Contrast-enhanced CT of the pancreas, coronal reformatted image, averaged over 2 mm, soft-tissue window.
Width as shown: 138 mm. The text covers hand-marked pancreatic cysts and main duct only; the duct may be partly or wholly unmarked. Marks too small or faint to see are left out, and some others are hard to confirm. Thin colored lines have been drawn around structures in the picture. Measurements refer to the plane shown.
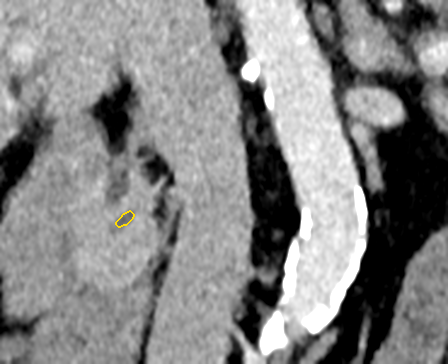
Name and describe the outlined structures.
The structure outlined in yellow is the main pancreatic duct. The main pancreatic duct is cut across, about 3 mm wide.